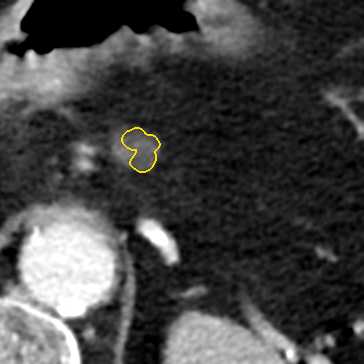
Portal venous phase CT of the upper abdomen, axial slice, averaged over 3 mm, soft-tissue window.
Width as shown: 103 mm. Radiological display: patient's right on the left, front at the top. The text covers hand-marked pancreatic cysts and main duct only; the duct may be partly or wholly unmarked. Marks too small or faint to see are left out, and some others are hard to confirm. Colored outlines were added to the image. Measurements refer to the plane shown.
Description: The structure outlined in yellow is a cystic lesion of the pancreas. Pancreatic cystic lesion, about 12 x 8 mm in this plane.
Summary: Cystic lesion in the pancreas.